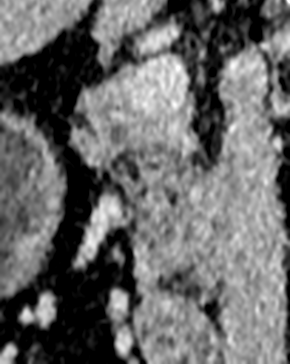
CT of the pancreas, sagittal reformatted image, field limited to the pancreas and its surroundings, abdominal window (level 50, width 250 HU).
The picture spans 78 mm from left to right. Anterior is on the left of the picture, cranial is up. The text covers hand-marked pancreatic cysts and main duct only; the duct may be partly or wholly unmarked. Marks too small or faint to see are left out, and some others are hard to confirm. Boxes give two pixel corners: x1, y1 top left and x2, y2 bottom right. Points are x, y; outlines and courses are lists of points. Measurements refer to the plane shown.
There is a pancreatic cyst, measuring about 4 mm on this plane. The main pancreatic duct is cut across, about 3 mm in diameter. Position of the cyst: (142, 191). Main duct: (115, 132).